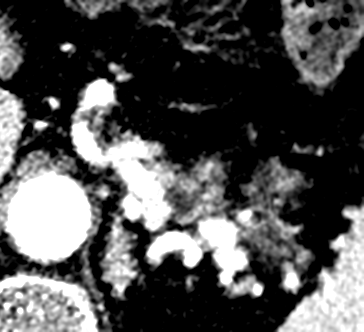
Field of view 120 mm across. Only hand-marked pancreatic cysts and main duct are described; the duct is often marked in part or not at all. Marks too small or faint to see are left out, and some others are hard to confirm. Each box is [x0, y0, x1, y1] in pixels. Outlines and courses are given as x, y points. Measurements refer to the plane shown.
CT of the pancreas, axial image, 3 mm slab, field of view limited to the pancreatic region, abdominal window (level 60, width 250 HU).
Findings: Pancreatic cyst, about 16 by 12 mm in this plane. Cyst at [246, 224, 292, 262].
Summary: Pancreatic cyst.